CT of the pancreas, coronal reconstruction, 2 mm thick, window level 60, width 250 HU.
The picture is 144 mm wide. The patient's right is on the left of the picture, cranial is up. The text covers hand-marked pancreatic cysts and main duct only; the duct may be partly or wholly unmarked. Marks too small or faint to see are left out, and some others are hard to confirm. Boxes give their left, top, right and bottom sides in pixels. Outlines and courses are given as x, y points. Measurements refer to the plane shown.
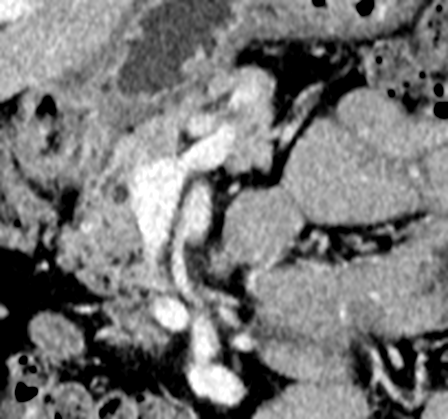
FINDINGS: There is a pancreatic cyst, measuring about 7 x 5 mm on this plane. The main duct crosses this plane, about 3 mm in caliber. Cyst: left=113, top=183, right=128, bottom=204. Position of the main duct: (111, 179).
IMPRESSION: Pancreatic cyst, up to 7 mm. Main pancreatic duct up to about 3 mm in this view.